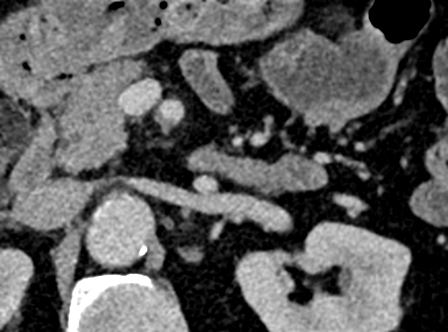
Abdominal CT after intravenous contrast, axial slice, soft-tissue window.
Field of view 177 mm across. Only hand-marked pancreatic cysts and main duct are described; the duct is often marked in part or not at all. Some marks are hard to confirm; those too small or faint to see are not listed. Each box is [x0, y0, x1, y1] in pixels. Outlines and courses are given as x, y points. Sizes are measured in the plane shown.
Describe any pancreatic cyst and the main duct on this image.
Pancreatic cyst, about 5 mm in this plane. Cyst at [82, 112, 94, 123].